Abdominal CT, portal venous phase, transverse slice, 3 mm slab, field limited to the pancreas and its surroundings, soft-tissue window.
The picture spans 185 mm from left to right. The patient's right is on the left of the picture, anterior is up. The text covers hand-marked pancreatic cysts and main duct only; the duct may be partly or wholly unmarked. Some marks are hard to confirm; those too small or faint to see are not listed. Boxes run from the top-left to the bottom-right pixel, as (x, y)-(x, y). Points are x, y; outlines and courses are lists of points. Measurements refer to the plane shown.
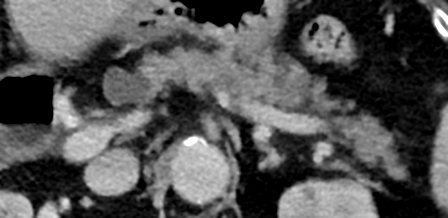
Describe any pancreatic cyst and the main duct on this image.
Pancreatic cyst, about 1.7 x 1.3 cm in this plane. Its attenuation is about 20 HU. Position of the cyst: (104, 68)-(142, 102).